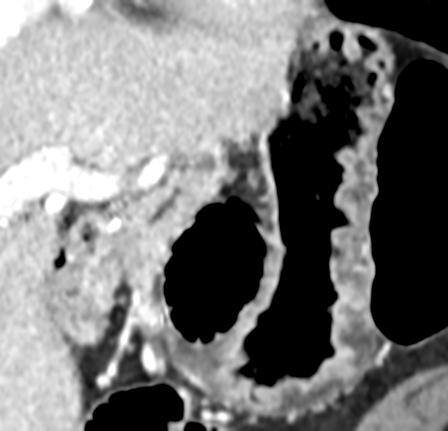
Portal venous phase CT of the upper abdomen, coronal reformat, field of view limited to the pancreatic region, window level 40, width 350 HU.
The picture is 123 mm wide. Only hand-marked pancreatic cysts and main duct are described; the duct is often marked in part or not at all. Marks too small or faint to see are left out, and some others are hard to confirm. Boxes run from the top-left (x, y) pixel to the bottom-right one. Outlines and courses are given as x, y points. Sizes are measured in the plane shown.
A 14 mm stretch of the main pancreatic duct lies in the plane, about 3 mm in caliber. The main duct runs through 152,220 178,189.